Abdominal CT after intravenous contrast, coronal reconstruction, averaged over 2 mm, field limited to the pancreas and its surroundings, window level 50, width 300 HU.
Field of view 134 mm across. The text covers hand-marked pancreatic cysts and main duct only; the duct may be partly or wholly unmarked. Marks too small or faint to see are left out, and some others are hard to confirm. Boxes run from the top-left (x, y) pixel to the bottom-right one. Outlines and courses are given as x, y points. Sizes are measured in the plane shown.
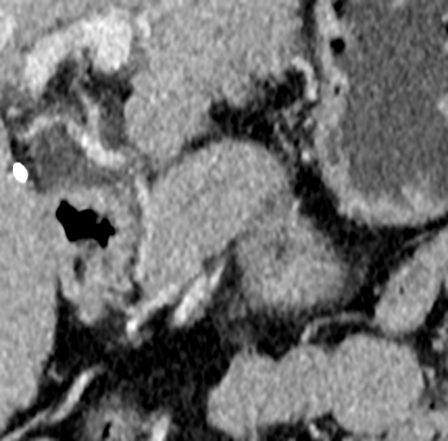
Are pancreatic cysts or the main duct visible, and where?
No pancreatic cyst is seen on this plane. A 15 mm stretch of the main pancreatic duct lies in the plane, about 2 mm wide. The main duct runs through 185,207 199,194 223,181.